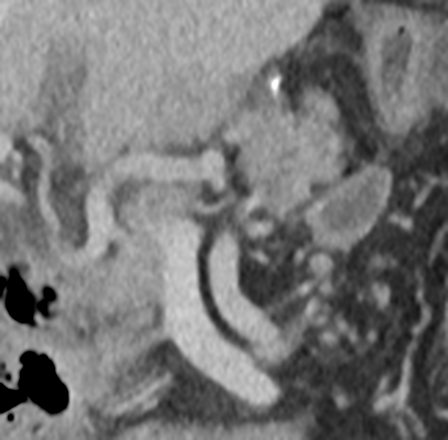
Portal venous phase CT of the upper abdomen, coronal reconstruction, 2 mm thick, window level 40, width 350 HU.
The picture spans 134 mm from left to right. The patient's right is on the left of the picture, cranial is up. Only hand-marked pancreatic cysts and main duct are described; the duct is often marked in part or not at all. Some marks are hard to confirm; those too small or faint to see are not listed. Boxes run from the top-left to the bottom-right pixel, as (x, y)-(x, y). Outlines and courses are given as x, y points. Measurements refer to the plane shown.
The main pancreatic duct is cut across, about 2 mm in caliber. Main duct: (290, 153).